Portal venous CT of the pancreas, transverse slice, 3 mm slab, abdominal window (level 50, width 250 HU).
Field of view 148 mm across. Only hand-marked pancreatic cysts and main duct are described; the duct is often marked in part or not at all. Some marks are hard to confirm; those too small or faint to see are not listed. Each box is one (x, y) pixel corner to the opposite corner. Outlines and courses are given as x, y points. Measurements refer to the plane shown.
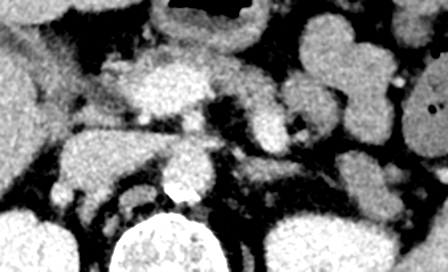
No pancreatic cyst is seen on this slice. The main duct crosses this plane, about 4 mm in diameter. Main duct at (162, 57).